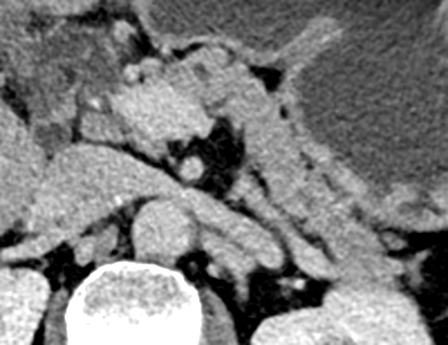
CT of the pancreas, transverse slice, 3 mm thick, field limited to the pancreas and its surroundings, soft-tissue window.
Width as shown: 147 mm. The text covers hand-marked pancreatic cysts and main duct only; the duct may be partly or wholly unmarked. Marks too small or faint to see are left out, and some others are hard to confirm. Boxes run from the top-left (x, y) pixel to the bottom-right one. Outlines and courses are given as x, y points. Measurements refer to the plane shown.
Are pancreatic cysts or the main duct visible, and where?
This slice does not pass through a cyst. The main pancreatic duct meets this plane in three places, about 4 mm in caliber. First duct segment: (199, 69). Position of the second duct segment: (310, 200). Position of the third duct segment: (337, 222).